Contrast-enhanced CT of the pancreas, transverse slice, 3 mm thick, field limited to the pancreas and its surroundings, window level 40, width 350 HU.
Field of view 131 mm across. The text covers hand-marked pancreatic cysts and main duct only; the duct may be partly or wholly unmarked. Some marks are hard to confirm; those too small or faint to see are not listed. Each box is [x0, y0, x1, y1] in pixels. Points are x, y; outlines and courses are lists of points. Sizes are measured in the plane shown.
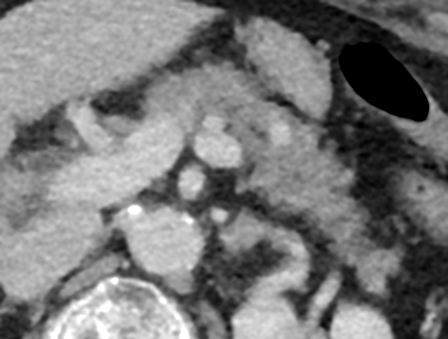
Findings: There is a pancreatic cystic lesion, measuring about 7 by 4 mm on this slice. Position of the cyst: [350, 232, 369, 254].
Conclusion: Pancreatic cystic lesion.